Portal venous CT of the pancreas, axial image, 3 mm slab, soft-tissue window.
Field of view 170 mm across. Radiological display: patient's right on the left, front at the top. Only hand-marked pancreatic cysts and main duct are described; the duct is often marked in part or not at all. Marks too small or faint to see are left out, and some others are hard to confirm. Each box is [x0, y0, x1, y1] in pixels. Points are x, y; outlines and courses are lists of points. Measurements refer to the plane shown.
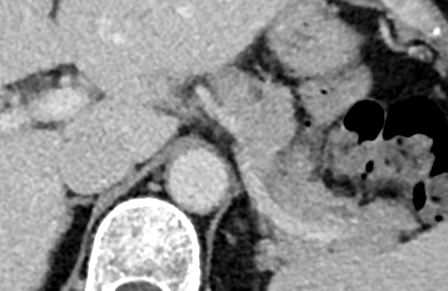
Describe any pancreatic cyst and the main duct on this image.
This slice does not pass through a cyst. The main duct crosses this plane, about 4 mm in diameter. Position of the main duct: (258, 94).